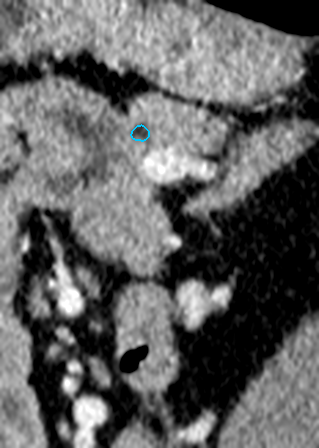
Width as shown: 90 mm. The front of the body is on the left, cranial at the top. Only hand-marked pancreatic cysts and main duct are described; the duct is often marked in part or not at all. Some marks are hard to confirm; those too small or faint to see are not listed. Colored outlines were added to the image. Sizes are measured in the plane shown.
Abdominal CT after intravenous contrast, sagittal reconstruction, averaged over 2 mm, field limited to the pancreas and its surroundings, abdominal window (level 50, width 300 HU).
The blue outline marks a pancreatic cyst. There is a pancreatic cystic lesion, measuring about 5 mm on this plane.